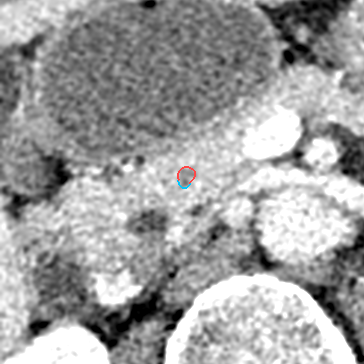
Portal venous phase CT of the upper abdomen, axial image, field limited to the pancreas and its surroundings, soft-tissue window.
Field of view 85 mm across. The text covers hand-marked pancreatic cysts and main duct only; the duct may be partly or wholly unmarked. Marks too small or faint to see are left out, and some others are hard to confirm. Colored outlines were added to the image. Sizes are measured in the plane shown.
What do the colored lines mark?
The red outline marks a pancreatic cyst. The blue outline marks the main pancreatic duct. A cystic lesion is seen in the pancreas; it measures about 4 mm here.